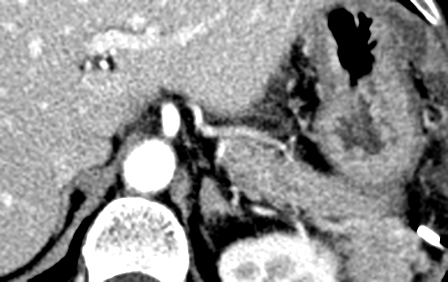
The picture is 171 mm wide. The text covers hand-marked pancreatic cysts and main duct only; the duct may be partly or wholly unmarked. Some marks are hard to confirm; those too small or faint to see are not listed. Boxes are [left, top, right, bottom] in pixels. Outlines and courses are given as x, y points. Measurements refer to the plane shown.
Portal venous phase CT of the upper abdomen, axial image, 3 mm thick, field limited to the pancreas and its surroundings, soft-tissue window.
On this image: This slice does not pass through a cyst. A 14 mm stretch of the main pancreatic duct lies in the plane, about 3 mm wide. The main duct runs through 273,172 296,189.
Summary: Main pancreatic duct up to about 3 mm in this view.